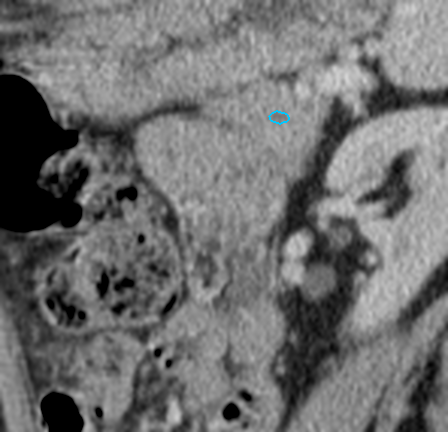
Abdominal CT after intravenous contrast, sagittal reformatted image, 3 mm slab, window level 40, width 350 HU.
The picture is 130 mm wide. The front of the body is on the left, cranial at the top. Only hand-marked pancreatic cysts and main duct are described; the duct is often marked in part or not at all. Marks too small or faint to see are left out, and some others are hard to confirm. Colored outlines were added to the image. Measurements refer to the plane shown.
On this image: The structure outlined in blue is the main pancreatic duct. This plane does not pass through a cyst. The main duct crosses this plane, about 2 mm in diameter.
Conclusion: Main duct up to about 2 mm wide where seen.